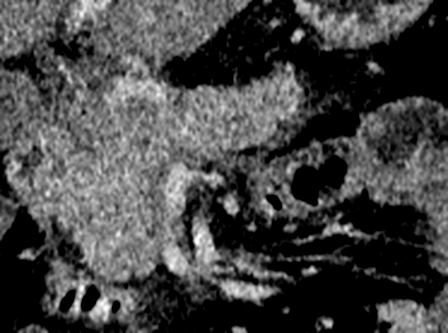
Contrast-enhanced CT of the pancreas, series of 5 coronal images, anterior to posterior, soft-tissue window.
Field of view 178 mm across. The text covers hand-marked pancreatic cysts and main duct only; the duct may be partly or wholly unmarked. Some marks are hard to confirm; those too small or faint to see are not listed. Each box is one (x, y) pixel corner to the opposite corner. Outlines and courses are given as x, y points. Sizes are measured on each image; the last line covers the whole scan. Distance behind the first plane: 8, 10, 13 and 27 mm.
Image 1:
Pancreatic cyst, about 4 mm in this plane. The main pancreatic duct is cut across, about 2 mm in diameter. Cyst: (145, 141). Position of the main duct: (240, 118).
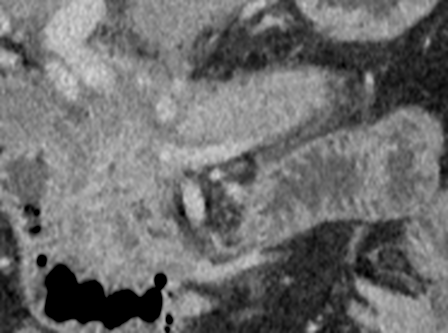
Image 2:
This plane shows three cystic areas. They are listed from left to right on the picture. The first is about 4 mm. The second is about 9 x 4 mm. The third measures about 9 x 6 mm. The first and second are parts of one lesion that join on other planes. First area: (98, 194). Second area: (109, 184) to (130, 194). Outline of the third area: 139,201 142,201 151,212 151,215 149,217 140,218 138,216 139,210 135,206 131,205 133,202.
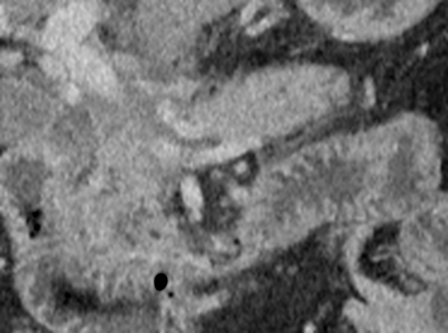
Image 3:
Two pancreatic cysts are seen on this plane. They are listed from left to right on the picture. The first is about 13 x 7 mm. The second measures about 7 x 3 mm. The main duct crosses this plane, about 2 mm in diameter. The edge of the first cyst runs through 112,176 117,178 115,183 120,188 120,190 114,193 104,194 98,200 95,200 94,198 106,185 106,181. Second cyst at (139, 202) to (150, 216). Main duct at (282, 87).
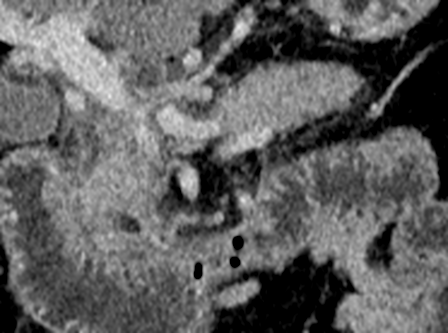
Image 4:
A cyst is seen in the pancreas; it measures about 9 x 6 mm here. The main pancreatic duct is cut across, about 2 mm in diameter. Cyst at (121, 213) to (138, 231). Main duct at (306, 78).
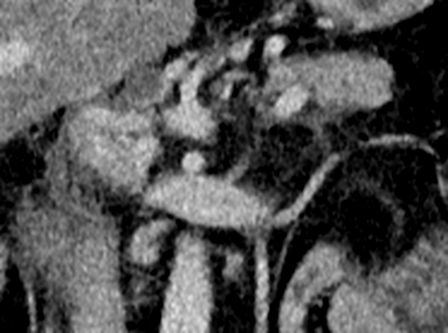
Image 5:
This plane does not pass through a cyst. The main pancreatic duct is cut across, about 2 mm in caliber. Main duct: (343, 81).
Summary: Four pancreatic cysts; the largest measures up to 17 mm.